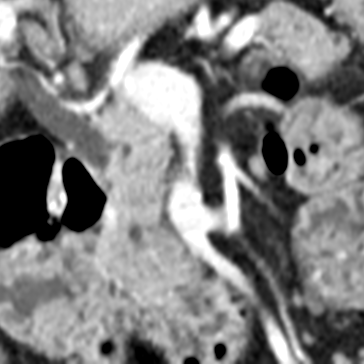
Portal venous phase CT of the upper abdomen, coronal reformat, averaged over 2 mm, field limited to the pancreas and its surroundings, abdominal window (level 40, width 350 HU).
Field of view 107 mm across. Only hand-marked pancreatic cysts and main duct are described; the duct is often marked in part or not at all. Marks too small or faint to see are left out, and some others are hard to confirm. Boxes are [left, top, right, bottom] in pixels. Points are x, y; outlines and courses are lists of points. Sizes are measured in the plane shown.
Findings: Pancreatic cystic lesion, about 6 x 4 mm in this plane. The main duct is cut in two separate segments on this plane, about 3 mm in caliber. Cyst at [129, 225, 141, 244]. First duct segment at (126, 149). Second duct segment: (298, 28).
Summary: Cystic lesion in the pancreas. Main duct up to about 3 mm wide where seen.